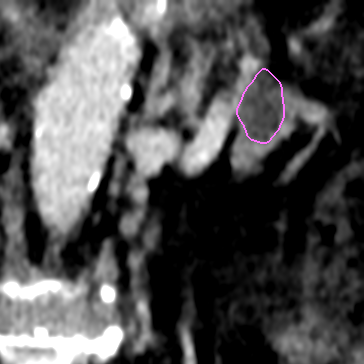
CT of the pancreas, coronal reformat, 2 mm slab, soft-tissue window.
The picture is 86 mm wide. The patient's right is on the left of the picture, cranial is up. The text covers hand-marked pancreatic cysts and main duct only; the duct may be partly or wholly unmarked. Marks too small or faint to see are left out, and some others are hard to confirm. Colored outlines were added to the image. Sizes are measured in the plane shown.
Findings: The pink outline marks a pancreatic cyst. Pancreatic cystic lesion, about 1.7 x 1.1 cm in this plane. Its attenuation is about 5 HU.
Conclusion: Pancreatic cystic lesion, up to 17 mm.